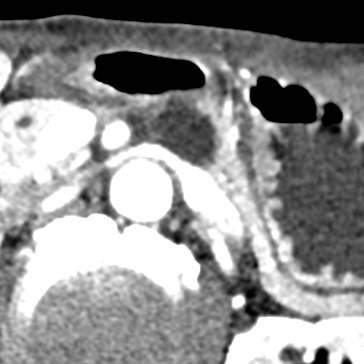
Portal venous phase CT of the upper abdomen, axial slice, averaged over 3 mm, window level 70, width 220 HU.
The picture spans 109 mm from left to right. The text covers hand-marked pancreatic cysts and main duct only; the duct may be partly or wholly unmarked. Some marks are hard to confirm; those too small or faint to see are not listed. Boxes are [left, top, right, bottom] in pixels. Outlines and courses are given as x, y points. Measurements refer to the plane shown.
Pancreatic cystic lesion, about 2.3 x 1.6 cm in this plane. It measures about 20 HU, against about 135 HU in the tissue around it. The main pancreatic duct is cut across, about 3 mm wide. Cyst: [155, 98, 217, 165]. Main duct: (26, 121).